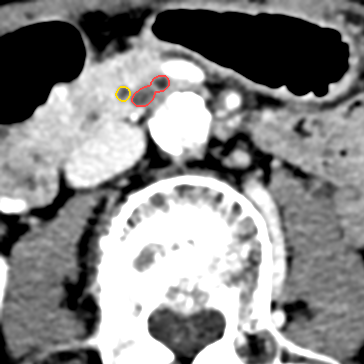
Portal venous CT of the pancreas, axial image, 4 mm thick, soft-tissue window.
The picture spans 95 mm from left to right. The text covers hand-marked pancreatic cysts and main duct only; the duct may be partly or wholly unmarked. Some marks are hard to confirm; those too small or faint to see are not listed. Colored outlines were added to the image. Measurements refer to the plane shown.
Description: The red outline marks a pancreatic cyst. The structure outlined in yellow is the main pancreatic duct. This slice shows a cyst in the pancreas, about 11 by 4 mm. The main pancreatic duct is cut across, about 3 mm in caliber.
IMPRESSION: Pancreatic cyst. Main pancreatic duct up to about 3 mm in this view.